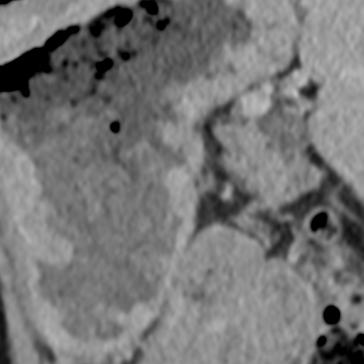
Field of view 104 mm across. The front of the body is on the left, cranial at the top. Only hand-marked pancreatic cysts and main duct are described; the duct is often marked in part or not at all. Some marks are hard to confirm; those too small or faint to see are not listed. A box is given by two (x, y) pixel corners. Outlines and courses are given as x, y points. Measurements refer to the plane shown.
Portal venous CT of the pancreas, sagittal reformatted image, 2 mm thick, abdominal window (level 40, width 350 HU).
A cystic lesion is seen in the pancreas; it measures about 14 x 7 mm here. It measures about 15 HU, against about 35 HU in the tissue around it. The edge of the cyst runs through (274, 119) (287, 127) (300, 143) (295, 150) (294, 158) (286, 164) (283, 161) (278, 147) (267, 135).